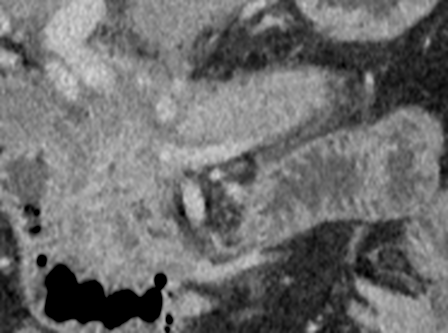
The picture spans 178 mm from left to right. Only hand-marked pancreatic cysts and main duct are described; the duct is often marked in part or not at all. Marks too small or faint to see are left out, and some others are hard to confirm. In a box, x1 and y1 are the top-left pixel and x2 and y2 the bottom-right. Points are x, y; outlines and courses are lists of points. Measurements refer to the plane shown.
Portal venous phase CT of the upper abdomen, coronal reformat, 3 mm slab, window level 40, width 350 HU.
- Cysts: This plane shows three cystic areas. They are listed from left to right on the picture. The first is about 4 mm. The second is about 9 x 4 mm. The third measures about 9 by 6 mm. The first and second are parts of one lesion that join on other planes.
- Position: Position of the first area: (98, 194). Second area at x1=109 y1=184 x2=130 y2=194. The edge of the third area runs through 139,201 142,201 151,212 151,215 149,217 140,218 138,216 139,210 135,206 131,205 133,202.
- Impression: Two cystic lesions of the pancreas on this image.